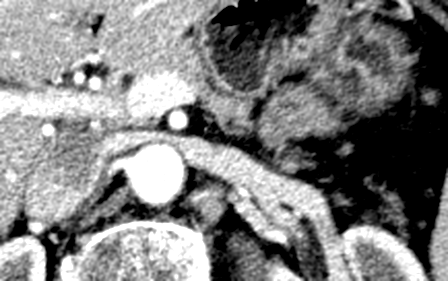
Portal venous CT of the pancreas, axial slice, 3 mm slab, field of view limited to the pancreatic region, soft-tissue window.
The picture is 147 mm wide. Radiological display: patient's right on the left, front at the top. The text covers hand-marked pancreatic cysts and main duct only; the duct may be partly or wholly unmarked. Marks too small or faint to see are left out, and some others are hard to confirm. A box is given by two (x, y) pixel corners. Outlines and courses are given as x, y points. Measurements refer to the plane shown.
Description: This slice does not pass through a cyst. The main pancreatic duct is cut across, about 4 mm in diameter. Main duct at (127, 79).
Summary: Main duct up to about 4 mm wide where seen.